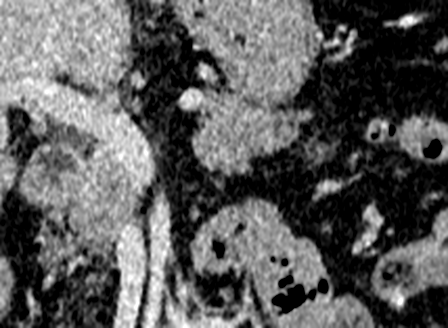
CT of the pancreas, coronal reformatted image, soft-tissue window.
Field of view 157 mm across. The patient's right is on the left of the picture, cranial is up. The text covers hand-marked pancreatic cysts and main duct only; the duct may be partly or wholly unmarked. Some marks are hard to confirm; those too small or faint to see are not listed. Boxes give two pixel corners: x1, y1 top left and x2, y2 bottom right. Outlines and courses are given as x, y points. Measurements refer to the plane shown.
The main duct crosses this plane, about 4 mm in caliber. Main duct: (113, 185).